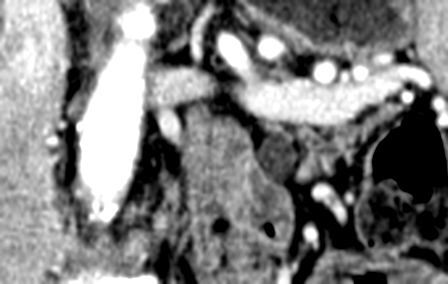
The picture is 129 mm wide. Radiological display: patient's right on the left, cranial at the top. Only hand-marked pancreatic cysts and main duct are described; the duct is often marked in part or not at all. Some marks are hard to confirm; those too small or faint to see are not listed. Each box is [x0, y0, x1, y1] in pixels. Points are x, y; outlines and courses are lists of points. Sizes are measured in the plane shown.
Portal venous CT of the pancreas, coronal reformat, 2 mm thick, abdominal window (level 60, width 250 HU).
On this image: A cyst is seen in the pancreas; it measures about 14 by 9 mm here. Its attenuation is about 10 HU. Position of the cyst: [261, 135, 292, 179].
Impression: Cyst in the pancreas.